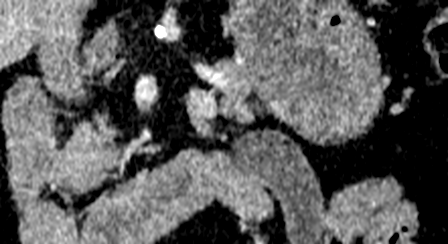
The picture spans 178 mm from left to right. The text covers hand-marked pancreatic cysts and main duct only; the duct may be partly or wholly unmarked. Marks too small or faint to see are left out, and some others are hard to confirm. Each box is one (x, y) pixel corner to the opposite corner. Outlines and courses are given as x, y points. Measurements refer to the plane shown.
Abdominal CT after intravenous contrast, coronal reconstruction, soft-tissue window.
FINDINGS: A cystic lesion is seen in the pancreas; it measures about 4 mm here. Position of the cyst: (250, 99).
IMPRESSION: 4 mm cystic lesion in the pancreas.